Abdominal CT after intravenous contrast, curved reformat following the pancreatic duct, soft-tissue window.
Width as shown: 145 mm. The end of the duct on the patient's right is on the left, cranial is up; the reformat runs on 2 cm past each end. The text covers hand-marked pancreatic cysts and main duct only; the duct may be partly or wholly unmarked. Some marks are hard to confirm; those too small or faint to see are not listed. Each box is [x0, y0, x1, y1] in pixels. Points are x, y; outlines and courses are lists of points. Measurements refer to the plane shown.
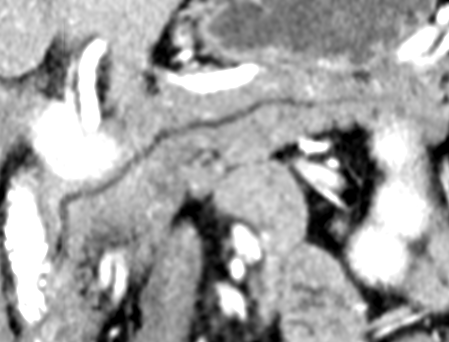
The longest visible stretch of the main duct spans about 100 mm, with one further segment on this reformat; it is about 3 mm wide. The first duct segment runs through 63,234 95,192 146,153 198,124 256,105 318,104. Second duct segment: (340, 101).